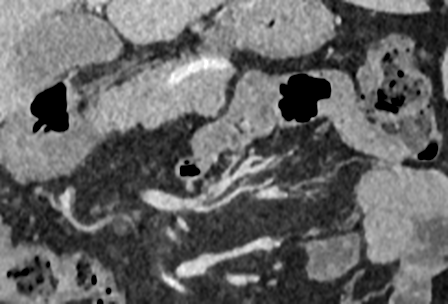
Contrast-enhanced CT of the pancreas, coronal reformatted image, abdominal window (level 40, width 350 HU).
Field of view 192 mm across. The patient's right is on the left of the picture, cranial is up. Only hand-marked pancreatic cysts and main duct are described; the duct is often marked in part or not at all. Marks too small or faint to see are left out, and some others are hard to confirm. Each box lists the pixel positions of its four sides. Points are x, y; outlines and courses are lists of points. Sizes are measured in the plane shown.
- Cysts: No pancreatic cyst is seen on this plane.
- Main duct: The main duct crosses this plane, about 3 mm in caliber.
- Position: Main duct at (145, 94).
- Impression: Main duct up to about 3 mm wide where seen.